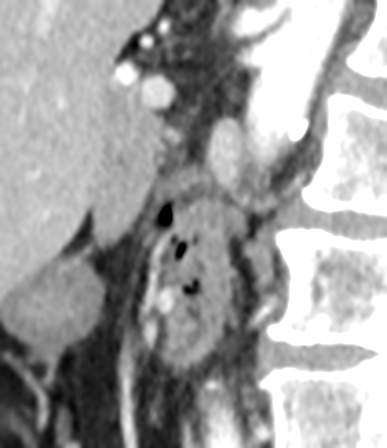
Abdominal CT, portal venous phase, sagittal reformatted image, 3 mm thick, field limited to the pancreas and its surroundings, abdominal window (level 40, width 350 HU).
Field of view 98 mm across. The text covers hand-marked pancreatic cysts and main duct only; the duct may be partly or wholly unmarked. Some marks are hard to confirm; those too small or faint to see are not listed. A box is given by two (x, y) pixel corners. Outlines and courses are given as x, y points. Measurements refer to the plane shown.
This plane does not pass through a cyst. The main pancreatic duct is cut across, about 3 mm wide. Main duct at (124, 165).